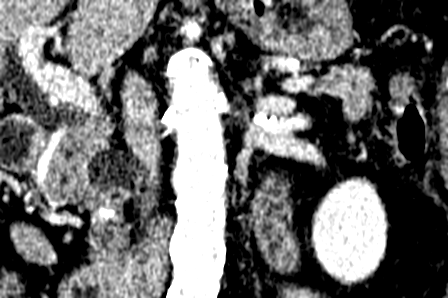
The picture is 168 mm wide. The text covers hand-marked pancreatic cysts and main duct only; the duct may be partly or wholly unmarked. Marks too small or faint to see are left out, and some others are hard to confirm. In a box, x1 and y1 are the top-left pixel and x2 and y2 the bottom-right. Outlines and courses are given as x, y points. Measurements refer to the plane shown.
Portal venous phase CT of the upper abdomen, coronal reconstruction, field limited to the pancreas and its surroundings, abdominal window (level 70, width 220 HU).
On this image: Pancreatic cyst, about 2.0 x 1.5 cm in this plane. Its attenuation is about 5 HU; the surrounding tissue measures about 85 HU. The main pancreatic duct meets this plane in two places, about 3 mm in caliber. Position of the cyst: x1=89 y1=149 x2=138 y2=189. First duct segment: (68, 155). Position of the second duct segment: (350, 84).
Conclusion: Cyst in the pancreas. Main pancreatic duct up to about 3 mm in this view.